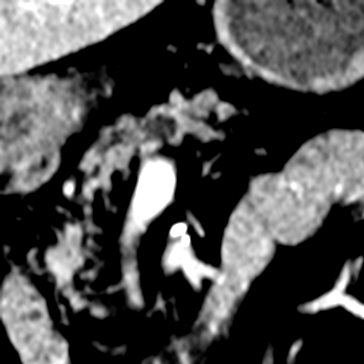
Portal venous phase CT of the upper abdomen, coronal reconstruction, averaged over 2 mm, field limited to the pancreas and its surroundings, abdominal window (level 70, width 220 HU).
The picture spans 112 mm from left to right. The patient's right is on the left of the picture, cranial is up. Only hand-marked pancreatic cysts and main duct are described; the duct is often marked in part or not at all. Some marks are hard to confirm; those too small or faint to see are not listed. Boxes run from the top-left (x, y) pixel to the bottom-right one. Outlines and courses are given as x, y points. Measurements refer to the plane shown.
A cystic lesion is seen in the pancreas; it measures about 10 by 8 mm here. Its attenuation is about 10 HU. Cyst: (146, 115) to (176, 140).